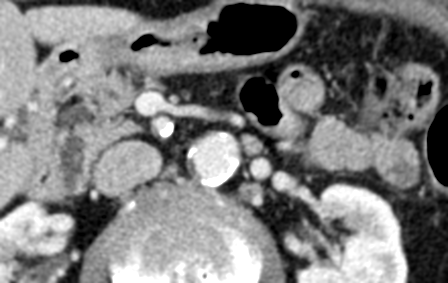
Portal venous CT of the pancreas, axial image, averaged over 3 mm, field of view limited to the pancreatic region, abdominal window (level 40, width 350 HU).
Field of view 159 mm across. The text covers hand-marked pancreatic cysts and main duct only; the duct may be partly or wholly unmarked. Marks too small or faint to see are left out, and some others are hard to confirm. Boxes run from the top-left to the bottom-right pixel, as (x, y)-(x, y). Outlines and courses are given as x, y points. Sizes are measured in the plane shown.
- Cysts: This slice shows two cysts in the pancreas. They are listed from left to right, the upper first where one lies above another. The first measures about 11 x 5 mm. The second is about 16 x 7 mm.
- Measurements: The second measures about 10 HU, against about 90 HU in the tissue around it.
- Position: Outline of the first cyst: (74, 106) (80, 106) (87, 109) (90, 113) (90, 117) (88, 119) (78, 119) (71, 122) (64, 120) (61, 117) (62, 113) (66, 109). Outline of the second cyst: (72, 139) (78, 141) (80, 153) (78, 167) (74, 179) (72, 182) (68, 183) (62, 177) (60, 166) (60, 150) (61, 146) (66, 141).
- Impression: Two cystic lesions of the pancreas on this image.